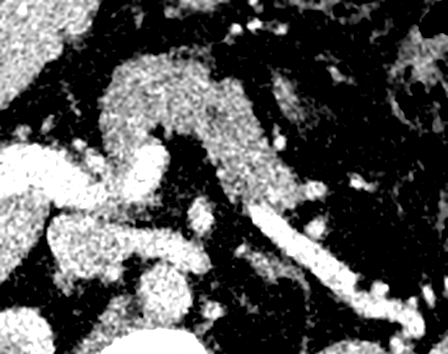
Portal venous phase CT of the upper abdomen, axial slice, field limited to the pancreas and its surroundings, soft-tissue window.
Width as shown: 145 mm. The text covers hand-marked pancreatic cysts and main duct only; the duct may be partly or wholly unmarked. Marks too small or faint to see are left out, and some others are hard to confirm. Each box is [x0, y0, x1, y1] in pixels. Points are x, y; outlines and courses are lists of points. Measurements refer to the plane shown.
Pancreatic cyst, about 4 mm in this plane. It lies about 6 mm from the main duct. An 8 mm stretch of the main pancreatic duct lies in the plane, about 2 mm wide. Cyst: (211, 111). Course of the main duct: 232,131 240,145.